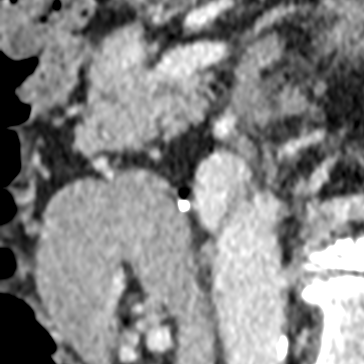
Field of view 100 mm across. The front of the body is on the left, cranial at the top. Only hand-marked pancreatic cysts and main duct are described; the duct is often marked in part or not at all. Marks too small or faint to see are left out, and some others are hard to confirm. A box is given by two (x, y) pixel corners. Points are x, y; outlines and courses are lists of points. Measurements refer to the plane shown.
CT of the pancreas, sagittal reformatted image, field of view limited to the pancreatic region, soft-tissue window.
Description: A cystic lesion is seen in the pancreas; it measures about 4 mm here. The distance from it to the main pancreatic duct is about 6 mm. The main pancreatic duct is cut across, about 2 mm in caliber. Cyst: (100, 126). Position of the main duct: (111, 97).
IMPRESSION: Pancreatic cystic lesion. Main duct up to about 2 mm wide where seen.